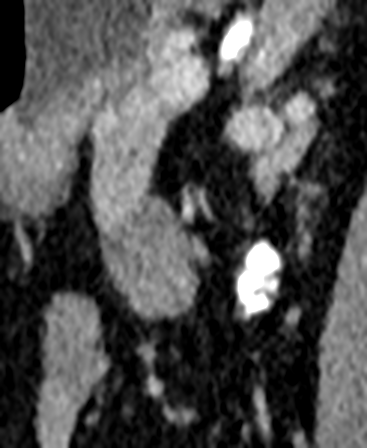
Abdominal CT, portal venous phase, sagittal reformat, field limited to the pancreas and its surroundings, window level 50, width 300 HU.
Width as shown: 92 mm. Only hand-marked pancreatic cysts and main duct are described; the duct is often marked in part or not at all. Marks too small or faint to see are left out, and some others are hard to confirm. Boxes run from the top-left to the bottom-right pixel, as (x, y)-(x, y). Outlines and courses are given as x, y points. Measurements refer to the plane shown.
{"cysts": "There is a pancreatic cyst, measuring about 4 mm on this plane.", "position": "Position of the cyst: (133, 151).", "impression": "Pancreatic cyst, up to 4 mm."}